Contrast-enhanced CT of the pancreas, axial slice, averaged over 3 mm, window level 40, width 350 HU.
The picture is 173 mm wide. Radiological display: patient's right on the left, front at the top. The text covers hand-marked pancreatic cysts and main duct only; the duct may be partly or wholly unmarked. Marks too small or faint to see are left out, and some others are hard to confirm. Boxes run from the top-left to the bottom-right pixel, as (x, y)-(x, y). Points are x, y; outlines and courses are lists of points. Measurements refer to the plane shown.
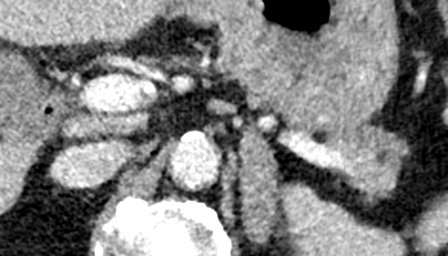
FINDINGS: A cystic lesion is seen in the pancreas; it measures about 7 x 5 mm here. Cyst at (376, 149)-(390, 163).
IMPRESSION: Cystic lesion in the pancreas.